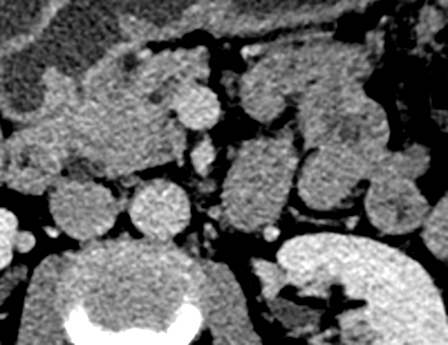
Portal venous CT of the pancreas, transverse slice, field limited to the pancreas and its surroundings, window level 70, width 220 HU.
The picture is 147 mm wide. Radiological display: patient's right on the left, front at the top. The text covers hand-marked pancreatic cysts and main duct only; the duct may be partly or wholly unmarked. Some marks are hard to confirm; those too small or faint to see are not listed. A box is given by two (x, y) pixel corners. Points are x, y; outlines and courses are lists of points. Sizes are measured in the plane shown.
FINDINGS: There is a pancreatic cyst, measuring about 11 x 8 mm on this slice. Its attenuation is about 10 HU. The main duct is cut in two separate segments on this slice, about 4 mm in caliber. The edge of the cyst runs through (72, 156) (84, 157) (91, 164) (95, 164) (99, 167) (91, 180) (77, 181) (69, 177) (67, 165) (69, 158). First duct segment: (155, 97). Second duct segment: (169, 79).
Summary: Pancreatic cyst. Main pancreatic duct up to about 4 mm in this view.